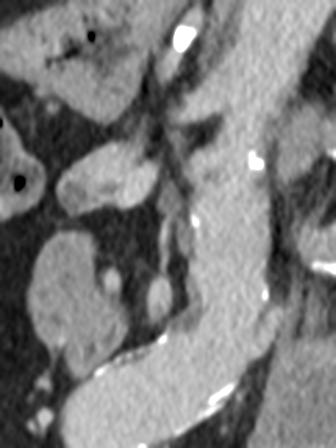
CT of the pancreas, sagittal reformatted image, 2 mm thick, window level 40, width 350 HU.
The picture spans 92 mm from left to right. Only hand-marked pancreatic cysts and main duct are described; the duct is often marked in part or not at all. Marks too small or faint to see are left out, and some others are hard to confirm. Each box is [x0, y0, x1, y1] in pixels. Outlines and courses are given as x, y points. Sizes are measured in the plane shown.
{"cysts": "There is a pancreatic cystic lesion, measuring about 9 x 6 mm on this plane.", "measurements": "It measures about 35 HU.", "position": "The edge of the cyst runs through 68,180 77,182 86,193 86,199 73,212 68,209 64,199 64,187.", "impression": "Pancreatic cystic lesion, up to 9 mm."}